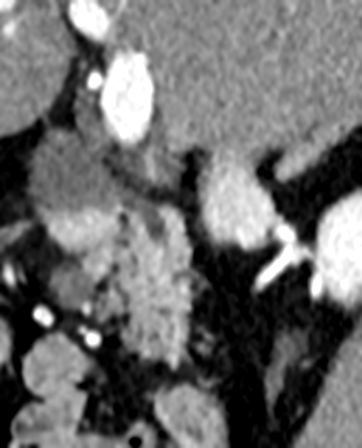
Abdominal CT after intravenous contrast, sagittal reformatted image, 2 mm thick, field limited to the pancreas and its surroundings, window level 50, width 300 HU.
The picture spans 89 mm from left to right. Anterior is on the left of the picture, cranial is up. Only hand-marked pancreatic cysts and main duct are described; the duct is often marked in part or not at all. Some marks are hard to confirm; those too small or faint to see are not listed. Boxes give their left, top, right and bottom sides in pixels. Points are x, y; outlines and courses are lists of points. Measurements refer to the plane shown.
- Cysts: A cystic lesion is seen in the pancreas; it measures about 10 mm here.
- Measurements: It measures about 30 HU.
- Position: Position of the cyst: left=53, top=272, right=93, bottom=310.
- Impression: Pancreatic cystic lesion.